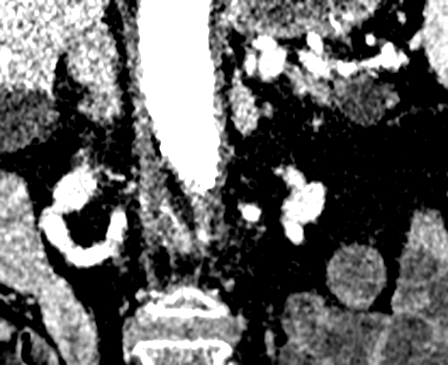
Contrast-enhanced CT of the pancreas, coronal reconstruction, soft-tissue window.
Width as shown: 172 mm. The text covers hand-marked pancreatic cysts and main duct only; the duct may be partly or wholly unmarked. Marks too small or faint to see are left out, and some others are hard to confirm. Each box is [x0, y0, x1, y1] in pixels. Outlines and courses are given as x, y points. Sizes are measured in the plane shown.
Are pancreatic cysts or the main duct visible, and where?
Pancreatic cyst, about 22 by 16 mm in this plane. Its attenuation is about -5 HU. The edge of the cyst runs through 365,78 368,78 375,83 386,83 389,85 387,89 388,98 386,102 389,108 381,109 377,113 378,117 376,119 371,119 367,121 362,119 356,119 345,114 339,108 336,100 337,96 342,93 352,81 361,80.